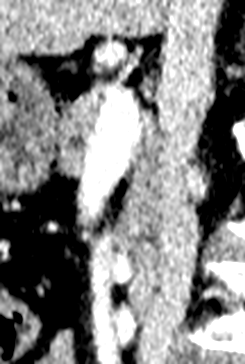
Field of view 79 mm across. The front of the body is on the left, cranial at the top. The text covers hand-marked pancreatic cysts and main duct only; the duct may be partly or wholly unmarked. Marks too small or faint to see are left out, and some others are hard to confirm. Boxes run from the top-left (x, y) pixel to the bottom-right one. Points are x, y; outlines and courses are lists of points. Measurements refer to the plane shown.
Contrast-enhanced CT of the pancreas, sagittal reconstruction, 2 mm slab, window level 60, width 250 HU.
On this image: A cyst is seen in the pancreas; it measures about 7 x 6 mm here. Position of the cyst: (66, 134) to (84, 152).
Impression: Pancreatic cyst, up to 7 mm.